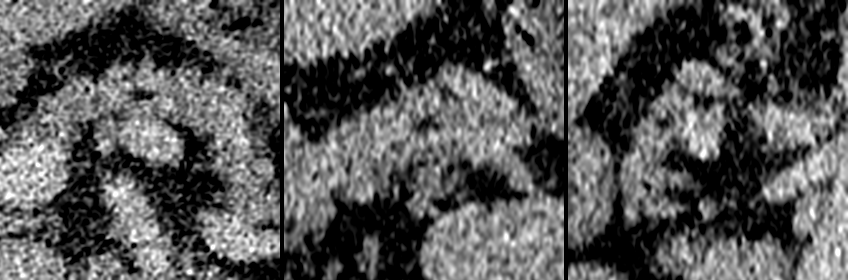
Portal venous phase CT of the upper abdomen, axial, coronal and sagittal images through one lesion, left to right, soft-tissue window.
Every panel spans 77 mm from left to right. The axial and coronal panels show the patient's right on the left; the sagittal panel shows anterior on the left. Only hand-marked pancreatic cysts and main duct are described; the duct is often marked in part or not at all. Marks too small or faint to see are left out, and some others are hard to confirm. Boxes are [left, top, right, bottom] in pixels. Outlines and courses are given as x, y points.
Findings: Pancreatic cyst, seen in three planes. Dimensions on these planes: 7 (transverse) x 4 (AP) x 5 (craniocaudal) mm. Cyst on the axial panel: [129, 87, 155, 100]. Cyst on the coronal panel: [414, 116, 439, 134]. Cyst on the sagittal panel: [655, 116, 668, 134].
IMPRESSION: Pancreatic cyst, up to 7 mm.